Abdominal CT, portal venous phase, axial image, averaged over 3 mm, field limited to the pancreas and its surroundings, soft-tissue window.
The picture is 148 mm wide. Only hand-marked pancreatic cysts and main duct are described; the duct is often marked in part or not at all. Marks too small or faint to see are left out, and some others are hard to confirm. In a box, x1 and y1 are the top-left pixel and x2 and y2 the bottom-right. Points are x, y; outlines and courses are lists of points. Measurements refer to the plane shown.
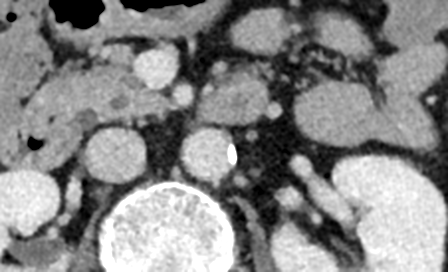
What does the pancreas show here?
No pancreatic cyst is seen on this slice. The main duct crosses this plane, about 4 mm in caliber. Main duct at (117, 103).